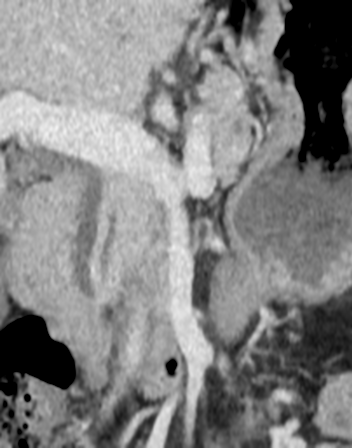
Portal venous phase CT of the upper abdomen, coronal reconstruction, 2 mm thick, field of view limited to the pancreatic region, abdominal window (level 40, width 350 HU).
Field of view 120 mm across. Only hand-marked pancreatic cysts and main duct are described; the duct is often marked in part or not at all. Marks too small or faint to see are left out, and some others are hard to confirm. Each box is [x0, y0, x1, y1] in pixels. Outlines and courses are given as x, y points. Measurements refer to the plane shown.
The main pancreatic duct meets this plane in two places, about 3 mm in diameter. Course of the first duct segment: 104,263 109,239 112,216. Second duct segment at (237, 126).